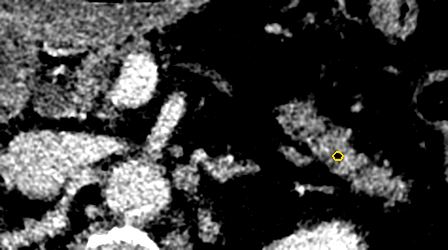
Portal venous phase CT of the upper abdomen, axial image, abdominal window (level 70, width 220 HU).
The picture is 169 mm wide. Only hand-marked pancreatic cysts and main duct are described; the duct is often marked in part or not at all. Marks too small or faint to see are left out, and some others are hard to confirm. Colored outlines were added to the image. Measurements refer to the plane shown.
Description: The yellow outline marks a pancreatic cyst. Pancreatic cyst, about 3 mm in this plane.
Impression: Cyst in the pancreas.